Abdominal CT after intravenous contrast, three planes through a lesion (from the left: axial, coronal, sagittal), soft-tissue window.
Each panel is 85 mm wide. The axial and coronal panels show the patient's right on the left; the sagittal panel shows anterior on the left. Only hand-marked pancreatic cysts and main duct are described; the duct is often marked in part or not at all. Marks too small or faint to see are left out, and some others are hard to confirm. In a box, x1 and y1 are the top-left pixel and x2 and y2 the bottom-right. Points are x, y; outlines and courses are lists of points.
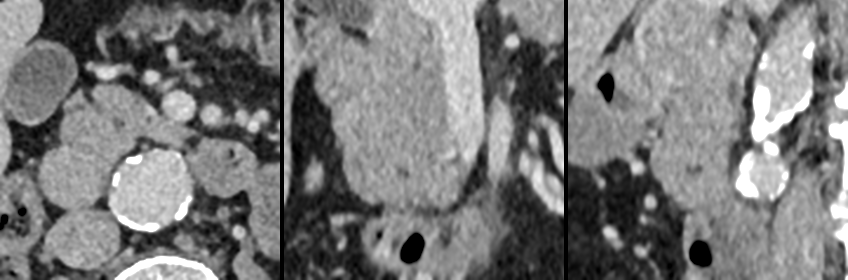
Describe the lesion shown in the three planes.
All three panels show a cystic lesion in the pancreas. Here it spans about 4 mm from side to side, 5 mm from front to back and 5 mm from top to bottom. The main pancreatic duct is visible on the coronal and sagittal panels, about 3 mm in diameter. Position of the cyst on the axial panel: (118, 123). Cyst on the coronal panel: (402, 172). Cyst on the sagittal panel at x1=685 y1=164 x2=701 y2=178.